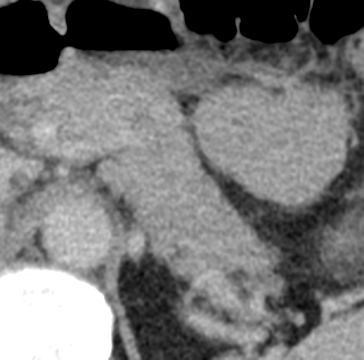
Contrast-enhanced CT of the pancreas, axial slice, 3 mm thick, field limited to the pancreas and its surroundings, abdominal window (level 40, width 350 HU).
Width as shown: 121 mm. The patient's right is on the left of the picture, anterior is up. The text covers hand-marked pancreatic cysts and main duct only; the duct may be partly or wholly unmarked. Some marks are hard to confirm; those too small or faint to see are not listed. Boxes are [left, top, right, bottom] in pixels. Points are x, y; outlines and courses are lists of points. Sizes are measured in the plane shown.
A cystic lesion is seen in the pancreas; it measures about 5 mm here. Position of the cyst: (140, 117).